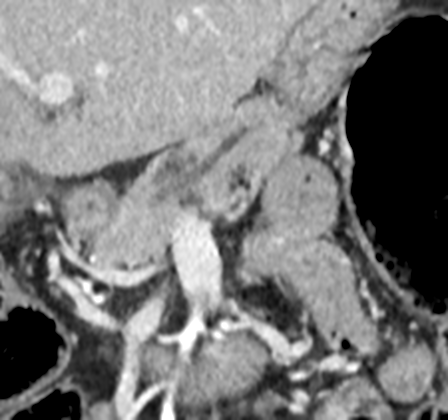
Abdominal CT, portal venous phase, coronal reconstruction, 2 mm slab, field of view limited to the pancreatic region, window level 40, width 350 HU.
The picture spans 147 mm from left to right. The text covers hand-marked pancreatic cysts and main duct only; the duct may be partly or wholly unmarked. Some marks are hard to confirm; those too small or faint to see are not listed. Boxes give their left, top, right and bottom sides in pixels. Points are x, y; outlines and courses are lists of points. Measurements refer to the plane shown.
A single pancreatic lesion appears as two separate cystic areas that join on other planes. They are listed from left to right on the picture. The first is about 16 by 7 mm. The second is about 7 x 4 mm. The main pancreatic duct can be followed for about 25 mm in one stretch, and one shorter segment is also cut; it is about 4 mm wide. The edge of the first part runs through (191, 155) (195, 157) (195, 162) (187, 163) (184, 166) (183, 175) (181, 177) (168, 177) (161, 180) (156, 180) (154, 178) (154, 175) (163, 167) (167, 160) (177, 158) (184, 161). Position of the second part: left=180, top=192, right=199, bottom=206. First duct segment at (160, 196). Course of the second duct segment: (192, 175) (212, 159) (225, 146) (244, 130).